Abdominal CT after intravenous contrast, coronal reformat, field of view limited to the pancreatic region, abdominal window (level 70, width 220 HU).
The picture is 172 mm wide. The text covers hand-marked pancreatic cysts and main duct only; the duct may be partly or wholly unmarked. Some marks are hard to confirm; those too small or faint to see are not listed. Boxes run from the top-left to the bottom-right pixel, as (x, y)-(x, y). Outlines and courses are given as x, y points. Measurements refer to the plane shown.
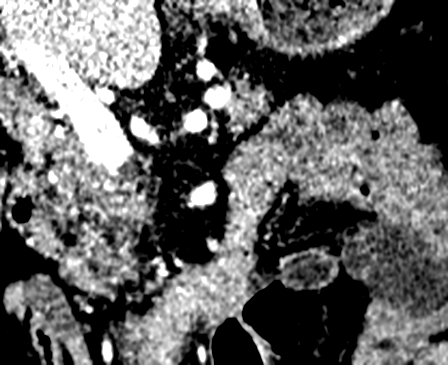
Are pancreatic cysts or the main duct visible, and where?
Two pancreatic cystic lesions are seen on this plane. From left to right on the picture: The first measures about 11 by 6 mm. The second is about 12 by 9 mm. The second measures about 40 HU, against about 90 HU in the tissue around it. First cyst: (97, 220)-(123, 234). Second cyst: (119, 157)-(145, 183).